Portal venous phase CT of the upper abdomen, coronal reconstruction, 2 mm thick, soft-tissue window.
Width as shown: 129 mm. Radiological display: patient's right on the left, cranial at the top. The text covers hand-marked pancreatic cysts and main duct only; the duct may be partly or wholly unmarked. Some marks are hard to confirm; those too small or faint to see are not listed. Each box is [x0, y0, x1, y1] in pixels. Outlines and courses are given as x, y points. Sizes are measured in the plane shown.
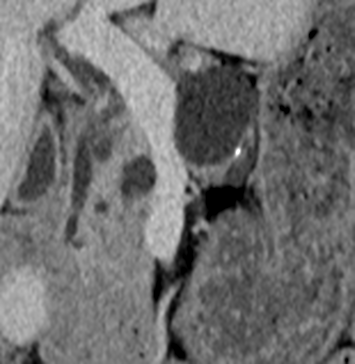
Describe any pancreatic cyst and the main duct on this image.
Six cystic areas are seen in the pancreas on this plane. From left to right on the picture: The first is about 27 x 6 mm. The second measures about 8 x 5 mm. The third is about 6 x 2 mm. The fourth measures about 18 x 12 mm. The fifth is about 4.1 x 3.0 cm. The sixth is about 9 x 7 mm. The first, second, third, fourth and fifth belong to a single lesion that the plane cuts more than once. The fourth measures about 15 HU. The attenuation of the fifth is about 10 HU. The sixth measures about 15 HU. The edge of the first area runs through 92,126 98,126 103,131 103,133 102,135 95,136 86,148 86,159 89,165 88,181 83,190 83,195 77,196 74,180 77,173 75,160 78,155 78,141. Position of the second area: [95, 137, 110, 159]. Position of the third area: [106, 110, 120, 115]. Fourth area at [119, 156, 155, 201]. Fifth area: [174, 60, 255, 165]. Sixth area at [226, 165, 249, 182].